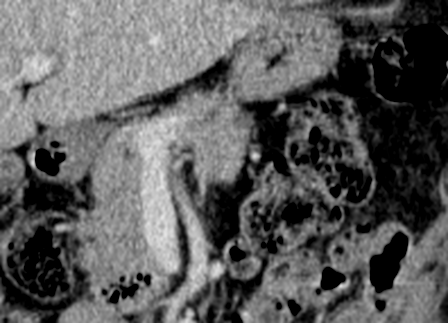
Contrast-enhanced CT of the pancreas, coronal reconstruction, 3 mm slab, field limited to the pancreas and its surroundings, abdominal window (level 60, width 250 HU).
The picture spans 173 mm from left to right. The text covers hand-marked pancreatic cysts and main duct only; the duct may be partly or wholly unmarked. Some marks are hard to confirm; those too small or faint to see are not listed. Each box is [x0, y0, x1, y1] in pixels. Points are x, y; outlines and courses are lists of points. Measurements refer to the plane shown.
- Main duct: The main duct is cut in two separate segments on this plane, about 3 mm in diameter.
- Position: First duct segment at (127, 154). Position of the second duct segment: (214, 111).
- Impression: Main duct up to about 3 mm wide where seen.